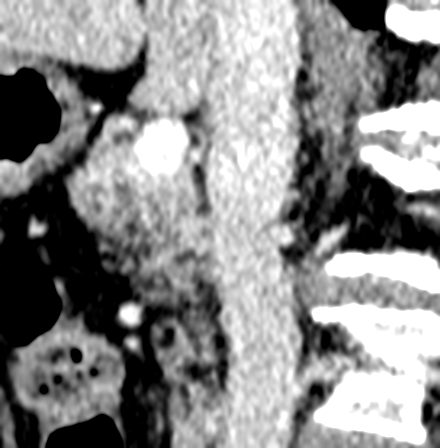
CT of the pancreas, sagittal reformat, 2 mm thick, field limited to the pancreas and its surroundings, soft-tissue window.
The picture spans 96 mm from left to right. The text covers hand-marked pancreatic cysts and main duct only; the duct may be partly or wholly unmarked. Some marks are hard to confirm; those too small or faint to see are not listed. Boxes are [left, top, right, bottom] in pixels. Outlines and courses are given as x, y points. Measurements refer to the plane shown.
No pancreatic cyst is seen on this plane. The main duct crosses this plane, about 3 mm in diameter. Position of the main duct: (120, 189).